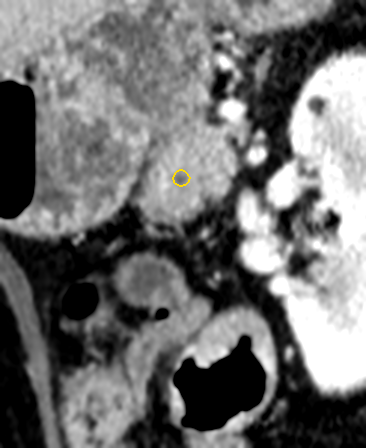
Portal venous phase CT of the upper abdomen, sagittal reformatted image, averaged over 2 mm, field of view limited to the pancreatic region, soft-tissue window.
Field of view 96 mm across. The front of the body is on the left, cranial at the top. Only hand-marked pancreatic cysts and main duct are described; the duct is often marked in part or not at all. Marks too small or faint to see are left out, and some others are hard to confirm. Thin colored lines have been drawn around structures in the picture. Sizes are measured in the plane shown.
On this image: The structure outlined in yellow is the main pancreatic duct. This plane does not pass through a cyst. The main duct crosses this plane, about 3 mm wide.
IMPRESSION: Main pancreatic duct up to about 3 mm in this view.